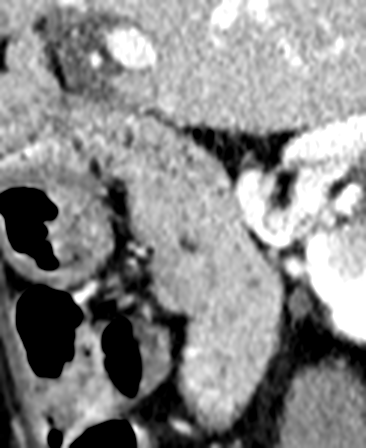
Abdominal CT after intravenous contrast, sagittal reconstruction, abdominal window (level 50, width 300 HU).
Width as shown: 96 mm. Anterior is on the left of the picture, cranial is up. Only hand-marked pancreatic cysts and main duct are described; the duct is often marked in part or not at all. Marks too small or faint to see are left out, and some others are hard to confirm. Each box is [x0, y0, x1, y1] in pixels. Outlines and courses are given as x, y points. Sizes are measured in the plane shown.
- Cysts: A cyst is seen in the pancreas; it measures about 7 by 4 mm here.
- Position: Cyst: [179, 231, 195, 254].
- Impression: 7 mm cyst in the pancreas.